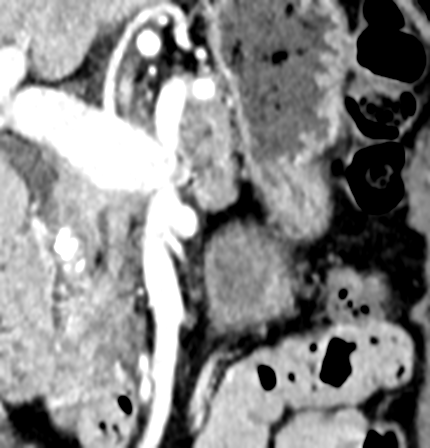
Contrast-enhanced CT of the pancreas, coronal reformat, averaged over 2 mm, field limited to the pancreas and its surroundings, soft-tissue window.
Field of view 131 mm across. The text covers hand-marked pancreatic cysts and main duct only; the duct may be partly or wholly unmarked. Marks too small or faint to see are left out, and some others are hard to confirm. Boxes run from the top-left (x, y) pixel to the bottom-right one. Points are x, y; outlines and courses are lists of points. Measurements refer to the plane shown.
{"cysts": "This plane does not pass through a cyst.", "main duct": "The main duct is cut in two separate segments on this plane, about 3 mm wide.", "position": "The first duct segment runs through 103,246 105,210. Position of the second duct segment: (208, 131).", "impression": "Main pancreatic duct up to about 3 mm in this view."}